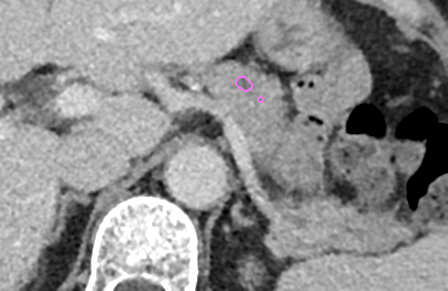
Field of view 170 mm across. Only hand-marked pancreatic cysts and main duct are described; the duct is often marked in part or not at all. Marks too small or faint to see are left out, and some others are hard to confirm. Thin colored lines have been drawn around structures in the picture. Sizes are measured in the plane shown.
Abdominal CT after intravenous contrast, transverse slice, abdominal window (level 40, width 350 HU).
{"outlines": "The pink outline marks the main pancreatic duct.", "cysts": "No pancreatic cyst is seen on this slice.", "main duct": "The main duct crosses this plane, about 4 mm in caliber.", "impression": "Main duct up to about 4 mm wide where seen."}